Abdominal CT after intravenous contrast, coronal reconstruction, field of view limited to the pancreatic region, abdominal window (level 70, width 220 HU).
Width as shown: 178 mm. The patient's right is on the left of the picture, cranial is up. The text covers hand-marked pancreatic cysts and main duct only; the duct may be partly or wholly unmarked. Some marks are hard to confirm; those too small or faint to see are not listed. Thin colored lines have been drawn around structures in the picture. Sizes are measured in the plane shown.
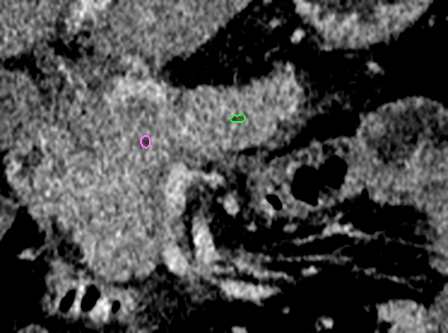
On this image: The structure outlined in pink is a cystic lesion of the pancreas. The green outline marks the main pancreatic duct. A cyst is seen in the pancreas; it measures about 4 mm here. The main duct crosses this plane, about 2 mm wide.
Impression: Pancreatic cyst, up to 4 mm. Main duct up to about 2 mm wide where seen.